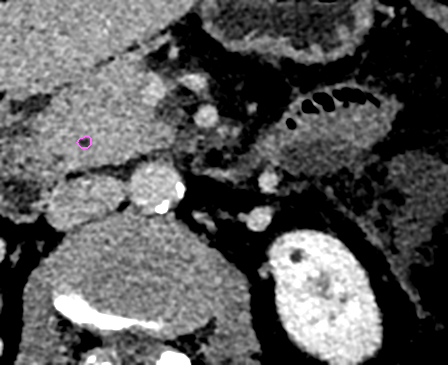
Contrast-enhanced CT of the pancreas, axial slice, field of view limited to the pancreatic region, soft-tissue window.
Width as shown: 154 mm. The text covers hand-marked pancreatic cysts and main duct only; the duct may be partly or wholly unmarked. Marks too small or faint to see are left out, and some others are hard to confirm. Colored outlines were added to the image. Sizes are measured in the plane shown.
Findings: The pink outline marks the main pancreatic duct. The main pancreatic duct is cut across, about 3 mm in caliber.
Summary: Main duct up to about 3 mm wide where seen.